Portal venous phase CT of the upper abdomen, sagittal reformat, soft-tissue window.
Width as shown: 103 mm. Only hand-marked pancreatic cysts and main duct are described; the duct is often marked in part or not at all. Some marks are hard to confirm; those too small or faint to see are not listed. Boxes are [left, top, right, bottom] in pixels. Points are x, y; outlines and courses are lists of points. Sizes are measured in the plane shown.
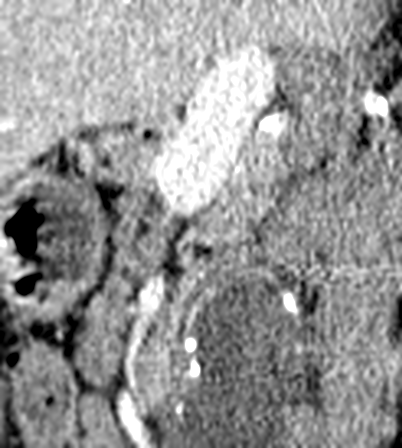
- Cysts: Pancreatic cyst, about 6 x 4 mm in this plane.
- Position: Cyst: [96, 149, 110, 167].
- Impression: 6 mm cyst in the pancreas.